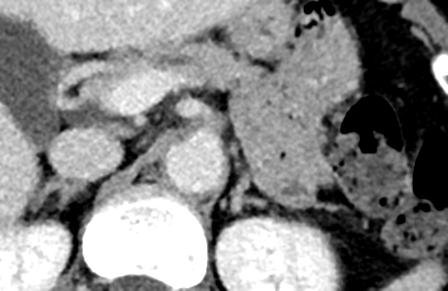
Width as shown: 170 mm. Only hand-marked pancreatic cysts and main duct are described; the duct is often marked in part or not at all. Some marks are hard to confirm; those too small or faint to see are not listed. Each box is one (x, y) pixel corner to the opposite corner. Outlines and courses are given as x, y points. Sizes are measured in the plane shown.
Contrast-enhanced CT of the pancreas, axial slice, 3 mm slab, field limited to the pancreas and its surroundings, window level 50, width 250 HU.
Description: No pancreatic cyst is seen on this slice. The main duct can be followed for about 15 mm on this slice, 3 to 5 mm in caliber. The main duct runs through 158,61 188,60.
IMPRESSION: Main duct up to about 5 mm wide where seen.